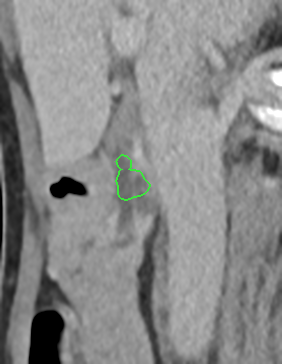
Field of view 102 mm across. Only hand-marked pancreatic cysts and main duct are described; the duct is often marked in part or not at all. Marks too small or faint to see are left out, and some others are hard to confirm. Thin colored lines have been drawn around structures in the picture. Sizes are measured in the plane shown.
Portal venous CT of the pancreas, sagittal reformat, averaged over 2 mm, field limited to the pancreas and its surroundings, window level 40, width 350 HU.
Findings: The green outline marks a pancreatic cyst. Pancreatic cystic lesion, about 16 by 11 mm in this plane.
Conclusion: Cystic lesion in the pancreas.